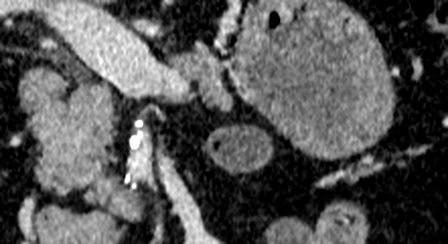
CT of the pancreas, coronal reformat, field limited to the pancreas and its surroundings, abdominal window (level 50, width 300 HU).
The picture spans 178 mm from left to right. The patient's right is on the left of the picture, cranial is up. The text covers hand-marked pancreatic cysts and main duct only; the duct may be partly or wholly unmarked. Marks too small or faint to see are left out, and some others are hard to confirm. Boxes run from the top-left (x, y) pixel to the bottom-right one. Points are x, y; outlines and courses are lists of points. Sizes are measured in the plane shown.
FINDINGS: This plane does not pass through a cyst. The main pancreatic duct is cut across, about 2 mm in caliber. Position of the main duct: (205, 65).
IMPRESSION: Main pancreatic duct up to about 2 mm in this view.